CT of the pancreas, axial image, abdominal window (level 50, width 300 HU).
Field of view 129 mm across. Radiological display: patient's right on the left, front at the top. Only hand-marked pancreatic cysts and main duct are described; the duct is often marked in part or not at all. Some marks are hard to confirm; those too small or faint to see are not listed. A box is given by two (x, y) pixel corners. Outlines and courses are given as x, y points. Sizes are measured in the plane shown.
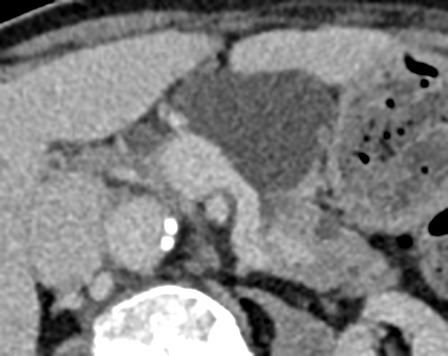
{"cysts": "Three cystic areas are seen in the pancreas on this slice. They are listed from left to right on the picture. The first is about 11 x 10 mm. The second measures about 42 by 35 mm. The third is about 6 mm. The first and second belong to a single lesion that the plane cuts more than once.", "measurements": "The first measures about 25 HU, against about 65 HU in the tissue around it. The attenuation of the second is about 10 HU; the surrounding tissue measures about 75 HU.", "main duct": "The main pancreatic duct is cut across, about 3 mm in diameter.", "position": "First area: (125, 121)-(163, 153). Position of the second area: (185, 69)-(331, 192). Third area at (316, 218)-(336, 238). Main duct: (353, 271).", "impression": "Two pancreatic cysts in this view. Main pancreatic duct up to about 3 mm in this view."}